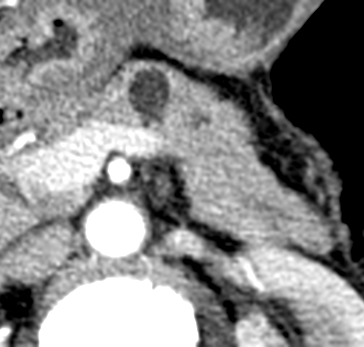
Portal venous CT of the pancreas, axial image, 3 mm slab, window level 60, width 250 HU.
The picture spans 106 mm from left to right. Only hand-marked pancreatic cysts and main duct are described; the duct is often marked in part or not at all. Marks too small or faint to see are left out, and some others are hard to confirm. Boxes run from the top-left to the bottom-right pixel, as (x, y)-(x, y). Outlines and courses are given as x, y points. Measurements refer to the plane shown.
Description: Pancreatic cystic lesion, about 17 x 12 mm in this plane. It measures about 10 HU, against about 100 HU in the tissue around it. The main pancreatic duct meets this plane in two places, about 3 mm wide. Cyst at (129, 68)-(169, 124). First duct segment at (83, 115). The second duct segment runs through (248, 201) (269, 208).
Impression: Cystic lesion in the pancreas. Main pancreatic duct up to about 3 mm in this view.